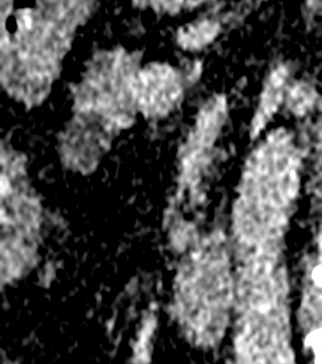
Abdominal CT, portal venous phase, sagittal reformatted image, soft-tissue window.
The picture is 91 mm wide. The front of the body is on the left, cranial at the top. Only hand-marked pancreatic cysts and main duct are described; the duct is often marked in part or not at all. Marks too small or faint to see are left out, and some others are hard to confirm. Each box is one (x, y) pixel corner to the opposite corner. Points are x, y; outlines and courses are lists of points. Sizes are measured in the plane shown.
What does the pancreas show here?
Pancreatic cyst, about 1.8 x 1.3 cm in this plane. Its attenuation is about 5 HU. Position of the cyst: (59, 112) to (108, 171).